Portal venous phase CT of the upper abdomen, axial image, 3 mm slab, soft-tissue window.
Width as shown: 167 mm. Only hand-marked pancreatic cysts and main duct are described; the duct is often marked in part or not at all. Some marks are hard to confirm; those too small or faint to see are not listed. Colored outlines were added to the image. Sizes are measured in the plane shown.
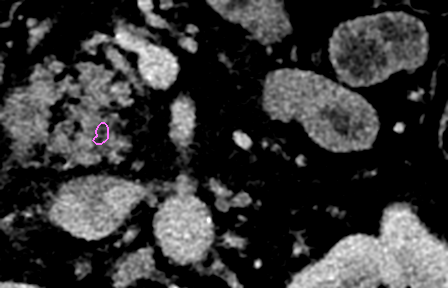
On this image: The structure outlined in pink is a cystic lesion of the pancreas. This slice shows a cystic lesion in the pancreas, about 8 by 4 mm.
Summary: Pancreatic cystic lesion.